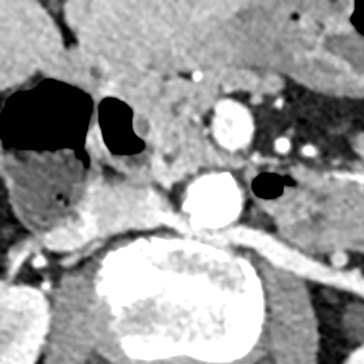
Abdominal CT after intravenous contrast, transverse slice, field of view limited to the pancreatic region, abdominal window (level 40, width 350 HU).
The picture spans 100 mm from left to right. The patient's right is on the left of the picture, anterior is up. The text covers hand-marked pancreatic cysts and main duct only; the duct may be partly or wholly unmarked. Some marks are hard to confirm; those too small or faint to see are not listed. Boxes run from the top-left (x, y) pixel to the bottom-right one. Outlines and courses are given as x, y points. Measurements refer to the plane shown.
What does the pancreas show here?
A cyst is seen in the pancreas; it measures about 6 x 2 mm here. It lies about 10 mm from the main duct. The main duct crosses this plane, about 3 mm in diameter. Position of the cyst: (172, 98) to (185, 116). Position of the main duct: (167, 158).